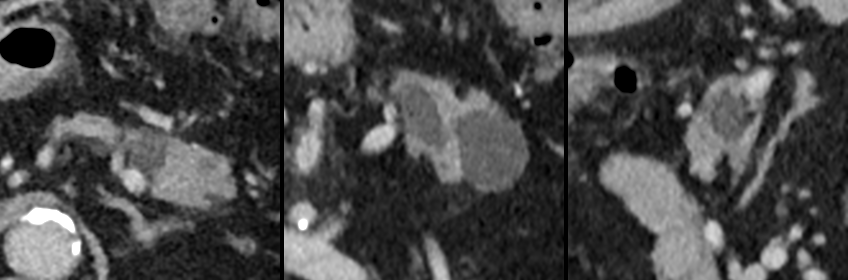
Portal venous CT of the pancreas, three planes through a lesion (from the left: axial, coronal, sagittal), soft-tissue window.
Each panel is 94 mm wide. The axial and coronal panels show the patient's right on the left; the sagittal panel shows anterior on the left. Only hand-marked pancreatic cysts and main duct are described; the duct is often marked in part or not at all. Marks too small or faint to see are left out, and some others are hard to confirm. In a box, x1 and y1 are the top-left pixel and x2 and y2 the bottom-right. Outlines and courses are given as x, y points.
Description: The three planes cross in a pancreatic cystic lesion. Here it spans about 16 mm from side to side, 16 mm from front to back and 23 mm from top to bottom. Its volume is about 1.7 mL. One further cystic lesion is also in view. The attenuation of the central lesion is about 0 HU. Outline of the cyst on the axial panel: 148,131 153,131 165,142 164,165 156,174 152,174 140,169 136,165 132,154 126,147 130,141 139,138. Outline of the cyst on the coronal panel: 410,81 416,81 427,91 436,103 437,111 442,120 442,126 447,133 446,141 441,149 427,144 418,138 413,129 414,123 409,115 409,112 401,105 403,98 403,86. The edge of the cyst on the sagittal panel runs through 726,87 741,104 740,119 743,133 736,143 726,142 714,131 711,124 705,117 697,113 699,108 707,105 715,95.
Impression: Pancreatic cystic lesion, up to 23 mm.